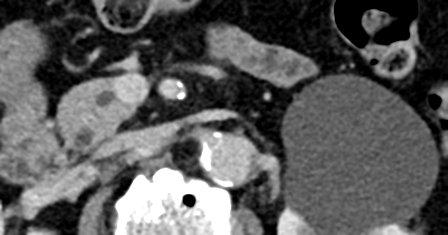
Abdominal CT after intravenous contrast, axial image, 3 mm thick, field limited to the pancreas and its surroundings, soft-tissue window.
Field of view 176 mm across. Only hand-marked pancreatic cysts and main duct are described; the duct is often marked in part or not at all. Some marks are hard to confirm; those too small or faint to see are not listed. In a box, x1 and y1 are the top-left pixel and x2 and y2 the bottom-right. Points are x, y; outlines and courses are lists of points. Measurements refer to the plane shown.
A cystic lesion is seen in the pancreas; it measures about 8 by 5 mm here. Outline of the cyst: 104,91 112,92 114,94 114,98 105,105 99,105 96,102 96,96.